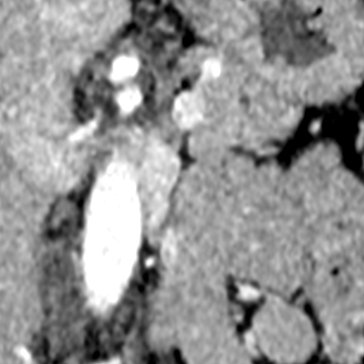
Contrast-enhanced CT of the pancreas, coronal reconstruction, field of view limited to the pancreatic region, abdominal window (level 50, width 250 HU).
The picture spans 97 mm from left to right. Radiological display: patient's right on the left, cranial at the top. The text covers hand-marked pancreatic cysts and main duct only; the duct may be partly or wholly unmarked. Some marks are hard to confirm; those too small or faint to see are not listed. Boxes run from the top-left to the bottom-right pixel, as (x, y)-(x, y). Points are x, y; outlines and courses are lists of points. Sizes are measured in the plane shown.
{"main duct": "The main pancreatic duct is cut across, about 3 mm in caliber.", "position": "Main duct at (244, 101).", "impression": "Main duct up to about 3 mm wide where seen."}